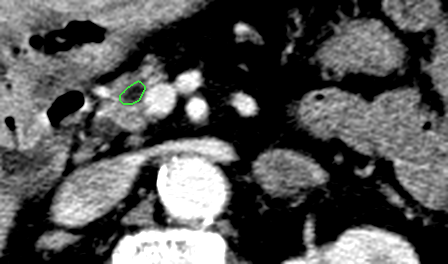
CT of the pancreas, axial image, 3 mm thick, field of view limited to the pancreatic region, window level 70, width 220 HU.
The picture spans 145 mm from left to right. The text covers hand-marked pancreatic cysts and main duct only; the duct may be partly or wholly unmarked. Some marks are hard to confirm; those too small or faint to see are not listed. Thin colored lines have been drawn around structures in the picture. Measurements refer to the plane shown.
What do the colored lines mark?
The green outline marks the main pancreatic duct. No pancreatic cyst is seen on this slice. The main pancreatic duct is cut across, about 5 mm wide.